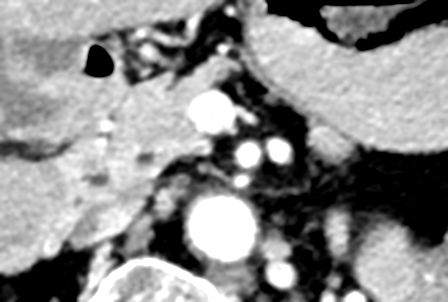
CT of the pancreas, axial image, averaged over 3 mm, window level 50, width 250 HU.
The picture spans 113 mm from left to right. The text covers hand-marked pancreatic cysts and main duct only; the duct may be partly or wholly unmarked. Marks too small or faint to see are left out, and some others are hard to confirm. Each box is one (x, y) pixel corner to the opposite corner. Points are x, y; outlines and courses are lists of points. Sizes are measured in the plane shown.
{"cysts": "This slice does not pass through a cyst.", "main duct": "The main pancreatic duct is cut across, about 3 mm in diameter.", "position": "Main duct at (144, 157).", "impression": "Main pancreatic duct up to about 3 mm in this view."}